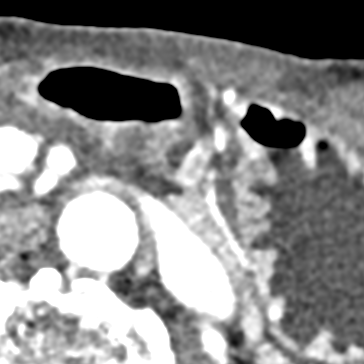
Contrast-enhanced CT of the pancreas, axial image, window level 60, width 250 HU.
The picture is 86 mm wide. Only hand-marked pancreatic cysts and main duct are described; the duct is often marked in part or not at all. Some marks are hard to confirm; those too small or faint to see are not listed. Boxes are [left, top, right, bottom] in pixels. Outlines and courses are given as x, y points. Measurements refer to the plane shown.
There is a pancreatic cystic lesion, measuring about 14 x 5 mm on this slice. The edge of the cyst runs through 131,158 136,158 152,172 176,184 180,191 156,197 135,185 127,175 128,161.